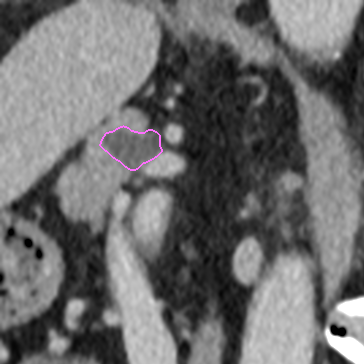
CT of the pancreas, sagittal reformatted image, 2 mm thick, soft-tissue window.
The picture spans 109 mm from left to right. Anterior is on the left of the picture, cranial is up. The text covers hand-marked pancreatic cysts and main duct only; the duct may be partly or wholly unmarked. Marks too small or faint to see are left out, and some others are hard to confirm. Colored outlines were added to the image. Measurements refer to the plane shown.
On this image: The structure outlined in pink is a cystic lesion of the pancreas. A cystic lesion is seen in the pancreas; it measures about 18 x 11 mm here. Its attenuation is about 10 HU.
Conclusion: Cystic lesion in the pancreas.